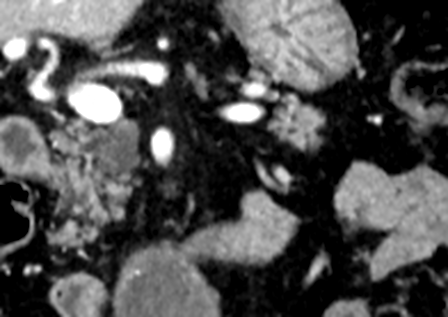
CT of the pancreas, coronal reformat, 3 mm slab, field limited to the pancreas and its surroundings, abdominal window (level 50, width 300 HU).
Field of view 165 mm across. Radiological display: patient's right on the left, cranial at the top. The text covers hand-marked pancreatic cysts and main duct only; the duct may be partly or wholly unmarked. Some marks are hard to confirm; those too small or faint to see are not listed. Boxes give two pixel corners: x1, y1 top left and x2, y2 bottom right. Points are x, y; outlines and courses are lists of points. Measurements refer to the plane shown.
Description: There is a pancreatic cyst, measuring about 19 x 14 mm on this plane. It measures about 20 HU. Cyst: x1=100 y1=130 x2=136 y2=178.
Summary: Pancreatic cyst, up to 19 mm.